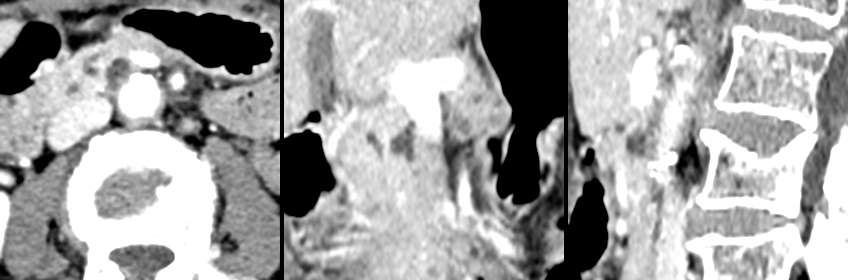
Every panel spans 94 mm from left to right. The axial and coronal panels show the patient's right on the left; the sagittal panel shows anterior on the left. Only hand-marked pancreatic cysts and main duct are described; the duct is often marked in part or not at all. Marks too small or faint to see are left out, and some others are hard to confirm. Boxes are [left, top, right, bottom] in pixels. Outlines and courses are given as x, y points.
Abdominal CT after intravenous contrast, three planes through a lesion (from the left: axial, coronal, sagittal), soft-tissue window.
FINDINGS: Pancreatic cystic lesion, seen in three planes. On these planes it measures about 8 mm transverse, 7 mm anteroposterior and 13 mm craniocaudal. Its attenuation is about 20 HU; the surrounding tissue measures about 145 HU. The main pancreatic duct is visible on the axial, coronal and sagittal panels, about 3 mm in caliber. At its closest the lesion is about 3 mm from the main duct. Cyst on the axial panel: [106, 59, 128, 79]. Cyst on the coronal panel at [391, 122, 414, 160]. Cyst on the sagittal panel at [627, 130, 645, 159].
IMPRESSION: 13 mm cystic lesion in the pancreas.